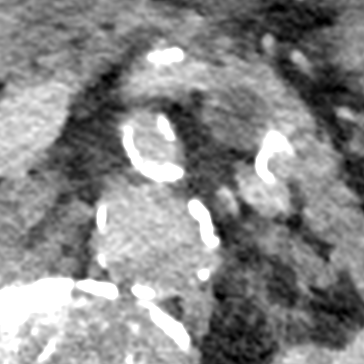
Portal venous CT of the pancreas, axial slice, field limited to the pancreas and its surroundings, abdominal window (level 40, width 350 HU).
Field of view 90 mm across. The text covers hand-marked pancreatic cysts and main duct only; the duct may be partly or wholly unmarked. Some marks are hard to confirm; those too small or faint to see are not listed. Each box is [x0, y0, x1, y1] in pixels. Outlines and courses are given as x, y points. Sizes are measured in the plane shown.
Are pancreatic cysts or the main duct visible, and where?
Pancreatic cystic lesion, about 15 by 14 mm in this plane. Its attenuation is about 25 HU. Cyst: [206, 85, 263, 145].